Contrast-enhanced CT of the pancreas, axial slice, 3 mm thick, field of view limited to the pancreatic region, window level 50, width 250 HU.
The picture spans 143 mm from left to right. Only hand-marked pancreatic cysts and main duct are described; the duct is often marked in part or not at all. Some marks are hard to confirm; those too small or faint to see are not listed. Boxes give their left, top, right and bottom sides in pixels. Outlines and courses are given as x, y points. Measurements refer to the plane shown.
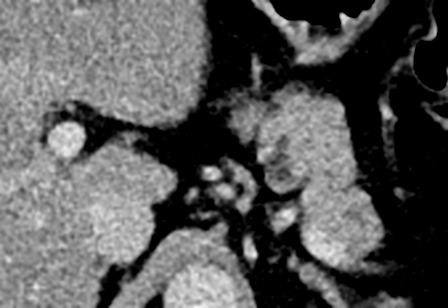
{"cysts": "A cystic lesion is seen in the pancreas; it measures about 14 by 9 mm here.", "measurements": "It measures about 5 HU.", "position": "The edge of the cyst runs through (281, 138) (284, 138) (287, 143) (286, 153) (290, 164) (291, 178) (284, 181) (277, 181) (269, 176) (265, 167) (265, 162) (273, 151) (275, 144).", "impression": "Pancreatic cystic lesion, up to 14 mm."}